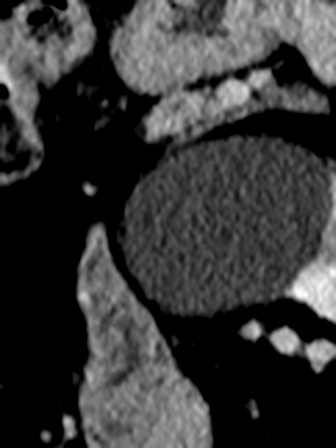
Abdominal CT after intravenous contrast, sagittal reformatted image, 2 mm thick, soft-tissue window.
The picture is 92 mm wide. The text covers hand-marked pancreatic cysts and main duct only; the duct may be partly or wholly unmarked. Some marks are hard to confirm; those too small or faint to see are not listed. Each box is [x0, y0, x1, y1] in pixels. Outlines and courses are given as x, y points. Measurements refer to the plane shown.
{"cysts": "No pancreatic cyst is seen on this plane.", "main duct": "The main pancreatic duct is cut across, about 2 mm in diameter.", "position": "Main duct at (176, 106).", "impression": "Main pancreatic duct up to about 2 mm in this view."}